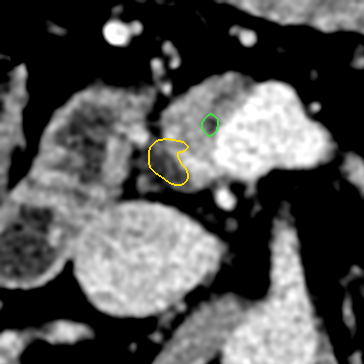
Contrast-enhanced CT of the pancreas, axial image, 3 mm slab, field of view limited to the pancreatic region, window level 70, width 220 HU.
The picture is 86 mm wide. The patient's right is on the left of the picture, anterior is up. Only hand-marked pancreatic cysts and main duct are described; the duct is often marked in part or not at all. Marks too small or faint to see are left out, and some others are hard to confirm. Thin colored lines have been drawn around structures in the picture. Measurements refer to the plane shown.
- Outlines: The yellow outline marks a pancreatic cyst. The green outline marks the main pancreatic duct.
- Cysts: This slice shows a cystic lesion in the pancreas, about 12 by 10 mm.
- Measurements: Its attenuation is about 25 HU.
- Main duct: The main duct crosses this plane, about 4 mm wide.
- Impression: Cystic lesion in the pancreas. Main pancreatic duct up to about 4 mm in this view.